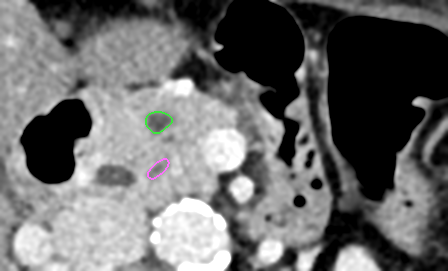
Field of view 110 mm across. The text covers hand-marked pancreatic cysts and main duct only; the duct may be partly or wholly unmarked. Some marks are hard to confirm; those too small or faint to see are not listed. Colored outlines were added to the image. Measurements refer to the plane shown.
Portal venous phase CT of the upper abdomen, transverse slice, 3 mm slab, abdominal window (level 50, width 300 HU).
- Outlines: The structure outlined in green is a cystic lesion of the pancreas. The pink outline marks the main pancreatic duct.
- Cysts: This slice shows a cyst in the pancreas, about 6 x 5 mm.
- Measurements: The distance from it to the main pancreatic duct is about 7 mm.
- Main duct: The main pancreatic duct is cut across, about 3 mm in diameter.
- Impression: Cyst in the pancreas. Main pancreatic duct up to about 3 mm in this view.